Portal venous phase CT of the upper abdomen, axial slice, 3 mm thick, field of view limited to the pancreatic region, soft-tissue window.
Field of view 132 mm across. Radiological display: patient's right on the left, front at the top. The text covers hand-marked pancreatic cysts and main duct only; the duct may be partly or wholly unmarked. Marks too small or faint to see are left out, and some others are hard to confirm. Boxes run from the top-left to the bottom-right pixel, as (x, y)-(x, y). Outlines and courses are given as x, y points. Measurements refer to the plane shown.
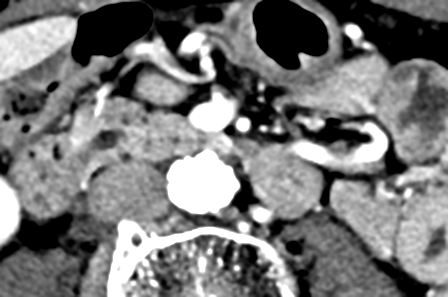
Findings: No pancreatic cyst is seen on this slice. The main duct crosses this plane, about 5 mm in caliber. Main duct: (105, 139).
Summary: Main pancreatic duct up to about 5 mm in this view.